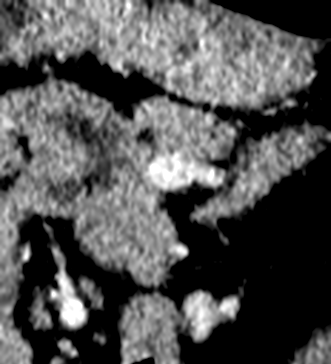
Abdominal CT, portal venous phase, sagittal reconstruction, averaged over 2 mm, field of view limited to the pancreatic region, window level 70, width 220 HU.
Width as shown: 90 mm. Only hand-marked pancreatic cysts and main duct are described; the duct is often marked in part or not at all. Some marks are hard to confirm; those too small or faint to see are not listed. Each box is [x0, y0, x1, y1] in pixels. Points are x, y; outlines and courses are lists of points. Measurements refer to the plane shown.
A cyst is seen in the pancreas; it measures about 5 mm here. Cyst at (146, 138).